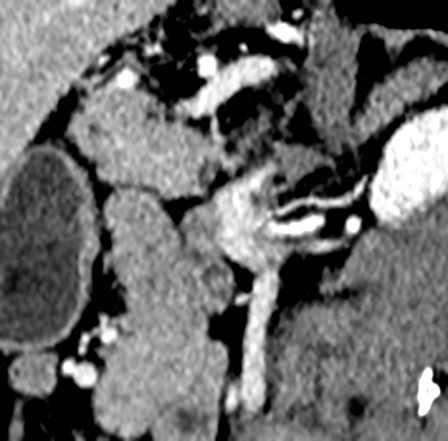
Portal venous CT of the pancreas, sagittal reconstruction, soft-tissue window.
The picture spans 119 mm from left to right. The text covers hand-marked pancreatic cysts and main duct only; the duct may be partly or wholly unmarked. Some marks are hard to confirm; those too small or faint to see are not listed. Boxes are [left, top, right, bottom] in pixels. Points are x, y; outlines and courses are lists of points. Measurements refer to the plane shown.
{"cysts": "This plane does not pass through a cyst.", "main duct": "The main duct crosses this plane, about 2 mm in diameter.", "position": "Position of the main duct: (94, 130).", "impression": "Main pancreatic duct up to about 2 mm in this view."}